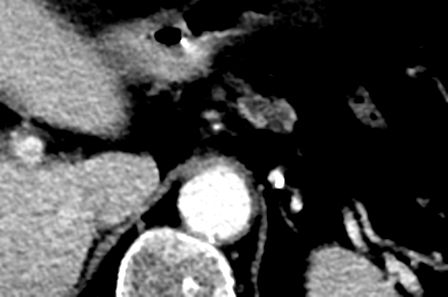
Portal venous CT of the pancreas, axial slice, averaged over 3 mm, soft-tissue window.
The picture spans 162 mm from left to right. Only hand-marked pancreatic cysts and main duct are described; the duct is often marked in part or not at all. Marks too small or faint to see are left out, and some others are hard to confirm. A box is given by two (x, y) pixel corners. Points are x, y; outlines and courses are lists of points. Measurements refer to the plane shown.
FINDINGS: This slice shows a cystic lesion in the pancreas, about 18 x 8 mm. It measures about 20 HU. Cyst at (245, 97)-(287, 131).
Impression: Pancreatic cystic lesion, up to 18 mm.